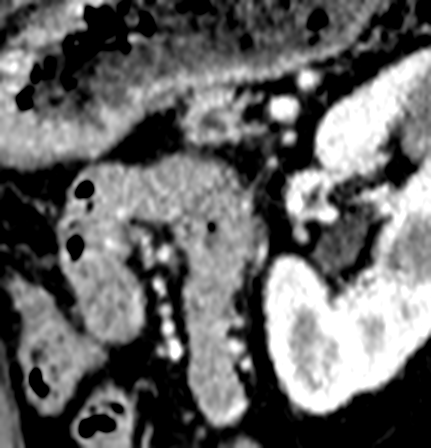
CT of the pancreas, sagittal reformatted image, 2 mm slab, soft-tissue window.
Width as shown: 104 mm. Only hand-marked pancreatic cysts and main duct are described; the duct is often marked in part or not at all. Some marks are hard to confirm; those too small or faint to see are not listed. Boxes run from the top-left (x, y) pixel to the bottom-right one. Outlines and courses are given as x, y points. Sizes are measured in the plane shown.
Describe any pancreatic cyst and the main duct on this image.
There is a pancreatic cystic lesion, measuring about 6 x 4 mm on this plane. Position of the cyst: (201, 114) to (224, 134).